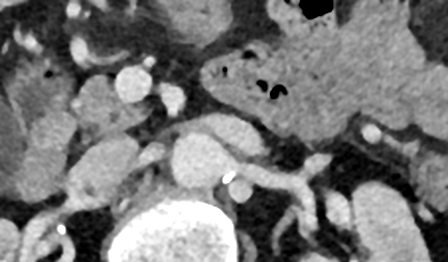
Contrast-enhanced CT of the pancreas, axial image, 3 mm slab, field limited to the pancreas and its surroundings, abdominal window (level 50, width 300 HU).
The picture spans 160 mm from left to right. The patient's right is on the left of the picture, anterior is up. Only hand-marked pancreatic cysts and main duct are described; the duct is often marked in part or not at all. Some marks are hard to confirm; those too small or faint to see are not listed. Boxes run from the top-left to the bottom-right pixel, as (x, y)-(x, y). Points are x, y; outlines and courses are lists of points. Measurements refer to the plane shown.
On this image: This slice does not pass through a cyst. The main duct crosses this plane, about 3 mm in caliber. Position of the main duct: (114, 117).
Summary: Main duct up to about 3 mm wide where seen.